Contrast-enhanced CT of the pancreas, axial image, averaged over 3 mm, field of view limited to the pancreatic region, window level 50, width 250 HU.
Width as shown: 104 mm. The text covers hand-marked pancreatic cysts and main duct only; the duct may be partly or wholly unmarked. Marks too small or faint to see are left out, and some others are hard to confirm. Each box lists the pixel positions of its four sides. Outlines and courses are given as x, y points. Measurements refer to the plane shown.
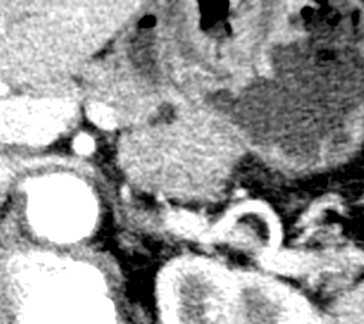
A cyst is seen in the pancreas; it measures about 9 by 6 mm here. The main pancreatic duct is cut across, about 3 mm wide. Position of the cyst: left=149, top=102, right=175, bottom=125. Main duct at (78, 79).